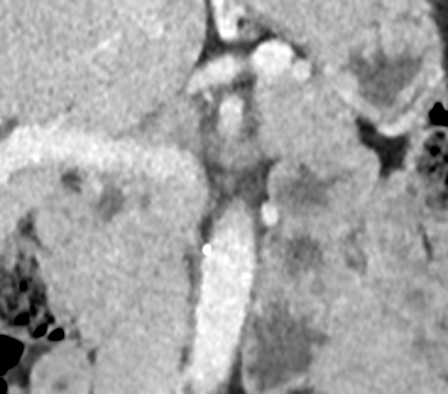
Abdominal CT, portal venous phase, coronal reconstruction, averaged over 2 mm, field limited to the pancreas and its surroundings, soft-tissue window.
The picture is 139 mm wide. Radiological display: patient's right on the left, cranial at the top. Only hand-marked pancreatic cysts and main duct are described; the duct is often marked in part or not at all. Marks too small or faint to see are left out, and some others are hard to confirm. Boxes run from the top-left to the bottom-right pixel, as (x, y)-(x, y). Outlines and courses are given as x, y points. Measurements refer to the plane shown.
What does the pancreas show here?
No pancreatic cyst is seen on this plane. The main pancreatic duct is cut across, about 3 mm in caliber. Main duct at (144, 198).